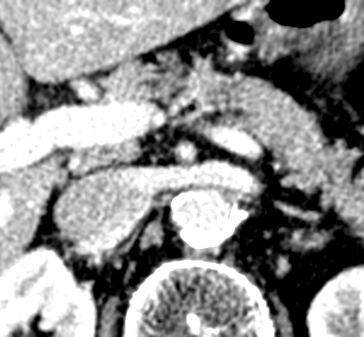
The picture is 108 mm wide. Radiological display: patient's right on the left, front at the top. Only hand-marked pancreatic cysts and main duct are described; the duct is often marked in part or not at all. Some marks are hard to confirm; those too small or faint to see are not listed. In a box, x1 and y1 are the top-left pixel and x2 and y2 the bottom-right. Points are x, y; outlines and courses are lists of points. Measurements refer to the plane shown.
Portal venous phase CT of the upper abdomen, axial slice, soft-tissue window.
Description: The main pancreatic duct meets this plane in three places, about 3 mm wide. First duct segment: (149, 83). The second duct segment runs through 224,90 242,89. Position of the third duct segment: (329, 174).
Impression: Main duct up to about 3 mm wide where seen.